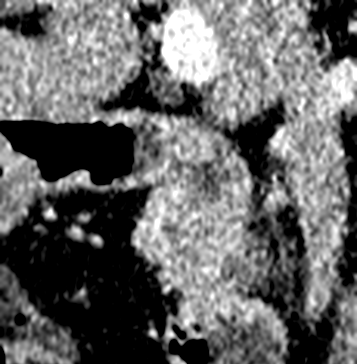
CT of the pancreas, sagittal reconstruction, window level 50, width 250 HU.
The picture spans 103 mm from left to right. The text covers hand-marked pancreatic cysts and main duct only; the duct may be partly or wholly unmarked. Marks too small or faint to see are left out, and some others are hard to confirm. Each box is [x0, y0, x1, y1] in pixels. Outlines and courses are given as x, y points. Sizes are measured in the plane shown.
Findings: Pancreatic cystic lesion, about 4 mm in this plane. Position of the cyst: (169, 227).
Conclusion: Cystic lesion in the pancreas.